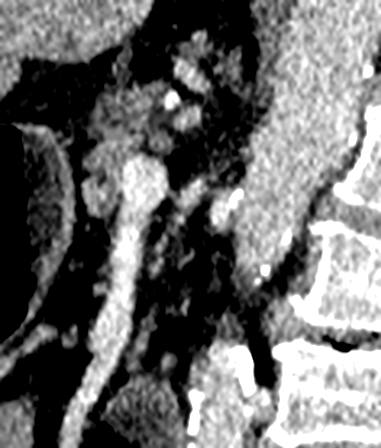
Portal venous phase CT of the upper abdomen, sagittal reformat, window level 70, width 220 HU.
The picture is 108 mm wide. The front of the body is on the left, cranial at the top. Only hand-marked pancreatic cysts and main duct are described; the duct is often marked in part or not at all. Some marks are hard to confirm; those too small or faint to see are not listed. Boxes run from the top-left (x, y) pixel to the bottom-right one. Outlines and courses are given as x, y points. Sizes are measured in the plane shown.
- Cysts: No pancreatic cyst is seen on this plane.
- Main duct: The main pancreatic duct is cut across, about 4 mm wide.
- Position: Main duct: (101, 176).
- Impression: Main duct up to about 4 mm wide where seen.